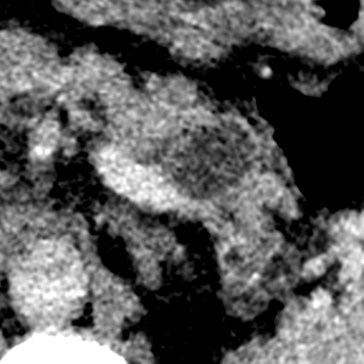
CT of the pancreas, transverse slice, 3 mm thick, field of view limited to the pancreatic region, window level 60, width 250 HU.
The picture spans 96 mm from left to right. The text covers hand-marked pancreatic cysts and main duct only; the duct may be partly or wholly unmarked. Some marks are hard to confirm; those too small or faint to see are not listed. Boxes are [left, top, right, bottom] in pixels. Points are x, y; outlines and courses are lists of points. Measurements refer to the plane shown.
On this image: Three pancreatic cystic lesions are seen on this slice. From left to right on the picture: The first measures about 6 mm. The second is about 32 by 20 mm. The third is about 8 x 6 mm. The second measures about 5 HU. Position of the first cyst: [8, 95, 30, 116]. The edge of the second cyst runs through 223,120 236,122 248,134 254,143 254,158 239,182 220,193 201,199 189,198 179,192 172,183 169,173 159,162 141,163 136,158 138,153 152,149 153,140 156,138 166,138 198,125 213,126. Position of the third cyst: [266, 254, 293, 278].
Impression: Three pancreatic cysts in this view.